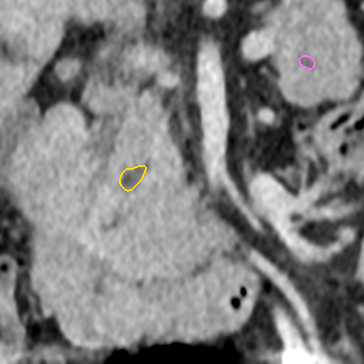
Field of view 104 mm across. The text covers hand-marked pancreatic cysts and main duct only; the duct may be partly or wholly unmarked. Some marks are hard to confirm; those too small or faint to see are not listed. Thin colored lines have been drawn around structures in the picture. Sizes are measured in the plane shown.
Contrast-enhanced CT of the pancreas, coronal reformat, averaged over 2 mm, soft-tissue window.
On this image: The yellow outline marks a pancreatic cyst. The pink outline marks the main pancreatic duct. A cystic lesion is seen in the pancreas; it measures about 8 x 5 mm here. The main pancreatic duct is cut across, about 3 mm in caliber.
Summary: Pancreatic cystic lesion. Main pancreatic duct up to about 3 mm in this view.